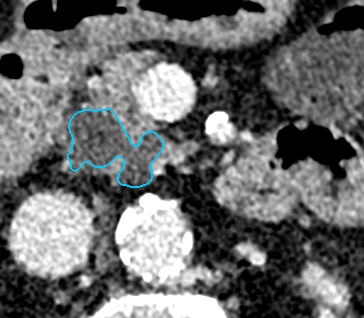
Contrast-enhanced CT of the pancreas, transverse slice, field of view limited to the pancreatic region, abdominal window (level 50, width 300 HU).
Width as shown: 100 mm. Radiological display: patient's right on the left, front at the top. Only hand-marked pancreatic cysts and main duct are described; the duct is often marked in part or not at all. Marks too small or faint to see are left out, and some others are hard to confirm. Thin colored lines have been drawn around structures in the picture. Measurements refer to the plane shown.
Findings: The blue outline marks a pancreatic cyst. There is a pancreatic cystic lesion, measuring about 27 by 18 mm on this slice. It measures about 15 HU.
Summary: Pancreatic cystic lesion.